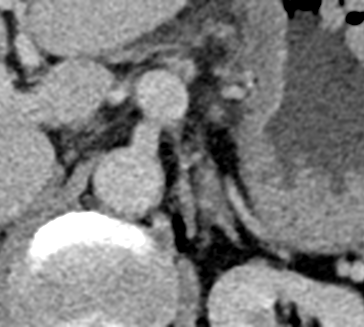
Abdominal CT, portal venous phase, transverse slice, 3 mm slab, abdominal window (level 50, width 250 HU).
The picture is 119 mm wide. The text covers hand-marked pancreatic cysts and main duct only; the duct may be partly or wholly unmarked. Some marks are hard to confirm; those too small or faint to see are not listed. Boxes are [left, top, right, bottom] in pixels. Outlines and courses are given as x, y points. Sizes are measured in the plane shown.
A single pancreatic lesion appears as two separate cystic areas that join on other planes. They are listed from left to right, the upper first where one lies above another. The first is about 6 by 4 mm. The second is about 6 x 4 mm. First part at [200, 90, 215, 103]. Position of the second part: [207, 111, 220, 123].